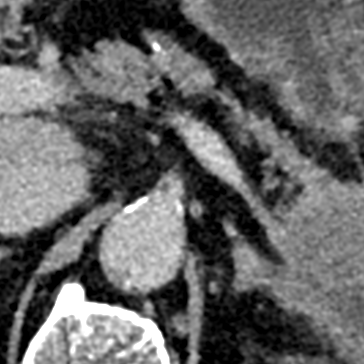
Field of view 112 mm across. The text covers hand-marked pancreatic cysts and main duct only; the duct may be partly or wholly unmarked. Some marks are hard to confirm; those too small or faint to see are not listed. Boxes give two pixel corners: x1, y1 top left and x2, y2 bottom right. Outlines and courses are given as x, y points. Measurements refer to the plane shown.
Portal venous phase CT of the upper abdomen, axial slice, 3 mm thick, field of view limited to the pancreatic region, abdominal window (level 50, width 300 HU).
- Cysts: There is a pancreatic cyst, measuring about 7 x 5 mm on this slice.
- Position: Position of the cyst: x1=231 y1=122 x2=247 y2=143.
- Impression: Cyst in the pancreas.